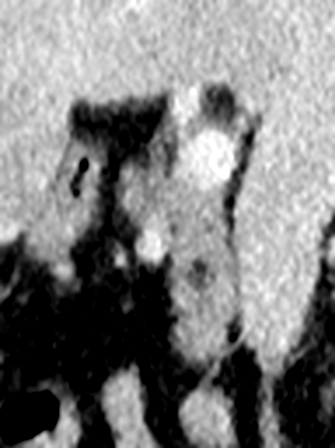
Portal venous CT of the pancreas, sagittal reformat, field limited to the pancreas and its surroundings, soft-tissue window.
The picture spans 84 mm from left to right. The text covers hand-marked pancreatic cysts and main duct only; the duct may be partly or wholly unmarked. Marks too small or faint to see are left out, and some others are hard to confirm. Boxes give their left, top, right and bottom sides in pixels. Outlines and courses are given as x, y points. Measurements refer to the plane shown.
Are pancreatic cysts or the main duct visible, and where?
This plane shows a cyst in the pancreas, about 8 x 6 mm. The main duct crosses this plane, about 2 mm in diameter. Position of the cyst: left=187, top=259, right=214, bottom=287. Main duct at (150, 195).